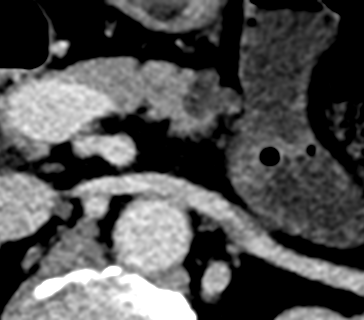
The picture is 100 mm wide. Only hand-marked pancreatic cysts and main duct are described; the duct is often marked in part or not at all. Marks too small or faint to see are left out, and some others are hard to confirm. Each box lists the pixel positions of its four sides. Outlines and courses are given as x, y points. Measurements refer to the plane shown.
Abdominal CT after intravenous contrast, axial slice, averaged over 3 mm, field limited to the pancreas and its surroundings, window level 70, width 220 HU.
On this image: Pancreatic cystic lesion, about 10 by 9 mm in this plane. Its attenuation is about 15 HU. The main duct crosses this plane, about 2 mm in caliber. Outline of the cyst: (196, 81) (206, 82) (214, 93) (213, 107) (201, 116) (189, 113) (183, 102) (190, 86). Main duct at (156, 89).
Summary: Cystic lesion in the pancreas. Main pancreatic duct up to about 2 mm in this view.